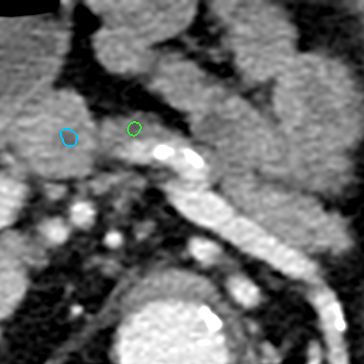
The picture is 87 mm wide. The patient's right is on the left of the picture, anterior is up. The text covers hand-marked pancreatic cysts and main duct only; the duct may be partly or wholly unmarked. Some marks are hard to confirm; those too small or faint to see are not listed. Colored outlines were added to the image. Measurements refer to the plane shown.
Abdominal CT, portal venous phase, axial image, 3 mm slab, field limited to the pancreas and its surroundings, window level 50, width 300 HU.
{"outlines": "The structure outlined in green is a cystic lesion of the pancreas. The blue outline marks the main pancreatic duct.", "cysts": "Pancreatic cyst, about 3 mm in this plane.", "main duct": "The main pancreatic duct is cut across, about 3 mm in diameter.", "impression": "Pancreatic cyst. Main duct up to about 3 mm wide where seen."}